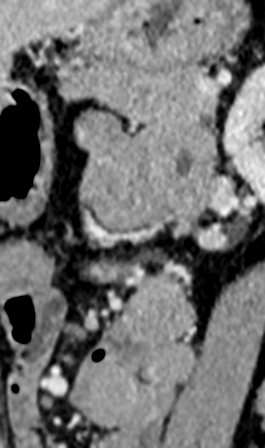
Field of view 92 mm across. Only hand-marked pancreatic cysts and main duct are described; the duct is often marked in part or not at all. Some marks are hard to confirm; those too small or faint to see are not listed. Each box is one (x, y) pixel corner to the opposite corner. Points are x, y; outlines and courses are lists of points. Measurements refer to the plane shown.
CT of the pancreas, sagittal reformat, window level 50, width 300 HU.
- Cysts: This plane shows two cysts in the pancreas. They are listed from left to right on the picture. The first measures about 8 x 6 mm. The second is about 6 x 4 mm.
- Main duct: The main duct crosses this plane, about 3 mm in caliber.
- Position: First cyst at (176, 151) to (191, 174). Second cyst: (200, 113) to (211, 128). Main duct: (143, 94).
- Impression: Two pancreatic cysts in this view. Main pancreatic duct up to about 3 mm in this view.